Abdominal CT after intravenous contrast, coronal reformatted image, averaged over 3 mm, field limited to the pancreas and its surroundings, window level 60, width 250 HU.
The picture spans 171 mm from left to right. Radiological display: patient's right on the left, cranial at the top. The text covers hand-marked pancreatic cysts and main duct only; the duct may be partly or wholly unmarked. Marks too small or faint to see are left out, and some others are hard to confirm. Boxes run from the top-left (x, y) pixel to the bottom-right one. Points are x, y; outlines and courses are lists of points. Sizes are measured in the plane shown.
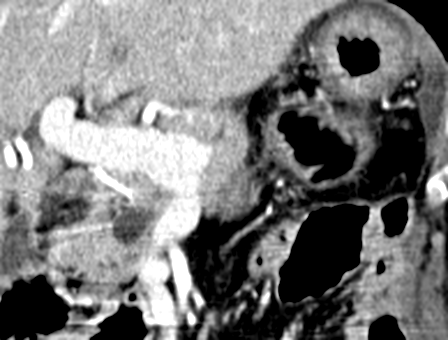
A cyst is seen in the pancreas; it measures about 1.8 x 1.2 cm here. It measures about 15 HU, against about 100 HU in the tissue around it. The main pancreatic duct is cut across, about 2 mm in diameter. The edge of the cyst runs through 142,210 150,210 152,212 153,218 141,232 138,239 132,243 127,244 118,242 113,234 114,220 124,213 139,212. Main duct at (219, 135).